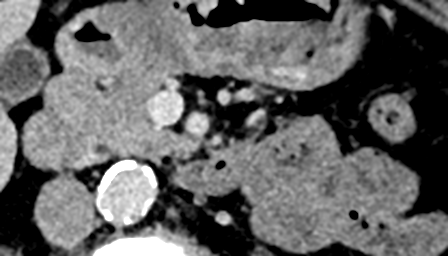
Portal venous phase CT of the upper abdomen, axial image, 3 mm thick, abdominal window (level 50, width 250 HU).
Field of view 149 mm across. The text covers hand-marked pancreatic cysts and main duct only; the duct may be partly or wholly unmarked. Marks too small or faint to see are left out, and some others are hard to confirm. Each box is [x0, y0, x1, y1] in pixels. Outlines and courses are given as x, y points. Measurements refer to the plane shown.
On this image: No pancreatic cyst is seen on this slice. The main pancreatic duct is cut across, about 3 mm wide. Main duct at (100, 148).
Summary: Main duct up to about 3 mm wide where seen.